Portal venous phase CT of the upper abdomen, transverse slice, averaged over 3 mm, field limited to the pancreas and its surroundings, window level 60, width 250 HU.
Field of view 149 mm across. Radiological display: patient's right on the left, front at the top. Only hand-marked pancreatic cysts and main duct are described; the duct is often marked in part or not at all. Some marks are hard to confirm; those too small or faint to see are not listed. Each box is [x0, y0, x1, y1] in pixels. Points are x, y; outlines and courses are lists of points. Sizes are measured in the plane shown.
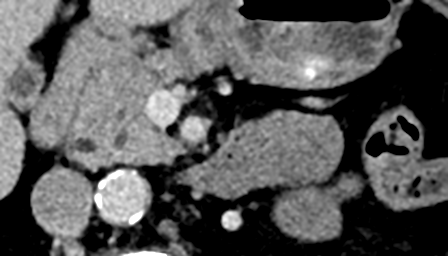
- Cysts: This slice does not pass through a cyst.
- Main duct: The main pancreatic duct meets this plane in two places, about 4 mm wide.
- Position: First duct segment at (121, 113). Second duct segment: (120, 140).
- Impression: Main duct up to about 4 mm wide where seen.